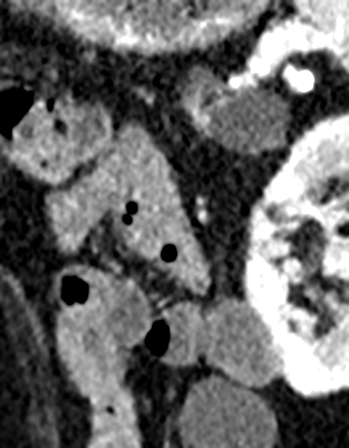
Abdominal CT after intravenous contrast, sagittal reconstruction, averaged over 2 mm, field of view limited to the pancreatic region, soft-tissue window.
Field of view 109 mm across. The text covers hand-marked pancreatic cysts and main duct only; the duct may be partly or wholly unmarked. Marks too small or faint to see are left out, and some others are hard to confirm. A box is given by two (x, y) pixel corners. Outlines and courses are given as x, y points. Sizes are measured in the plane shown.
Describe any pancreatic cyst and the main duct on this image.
A cyst is seen in the pancreas; it measures about 25 by 20 mm here. Its attenuation is about 5 HU. Position of the cyst: (206, 88)-(284, 148).